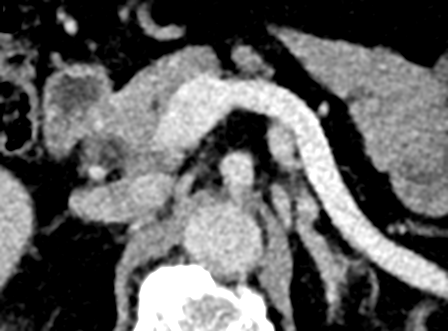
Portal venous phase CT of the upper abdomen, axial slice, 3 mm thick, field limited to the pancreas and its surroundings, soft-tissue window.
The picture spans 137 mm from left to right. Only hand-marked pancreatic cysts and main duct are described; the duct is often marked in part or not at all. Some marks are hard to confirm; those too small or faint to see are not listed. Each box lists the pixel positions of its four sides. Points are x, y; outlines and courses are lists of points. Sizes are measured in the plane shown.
- Cysts: No pancreatic cyst is seen on this slice.
- Main duct: The main duct crosses this plane, about 3 mm wide.
- Position: Main duct at (155, 104).
- Impression: Main pancreatic duct up to about 3 mm in this view.